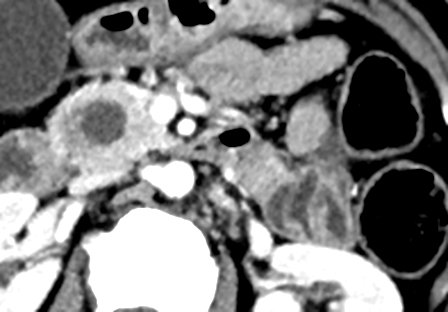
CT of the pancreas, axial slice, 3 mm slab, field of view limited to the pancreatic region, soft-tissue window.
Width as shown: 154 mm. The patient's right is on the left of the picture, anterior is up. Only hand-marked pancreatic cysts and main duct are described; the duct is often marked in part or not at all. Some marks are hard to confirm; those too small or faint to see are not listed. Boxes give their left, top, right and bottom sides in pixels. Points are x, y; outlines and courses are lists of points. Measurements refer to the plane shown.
Pancreatic cyst, about 17 by 16 mm in this plane. Its attenuation is about 20 HU. The edge of the cyst runs through (98, 100) (106, 100) (118, 103) (126, 117) (123, 133) (120, 137) (109, 144) (91, 144) (85, 139) (81, 130) (84, 109) (89, 103).